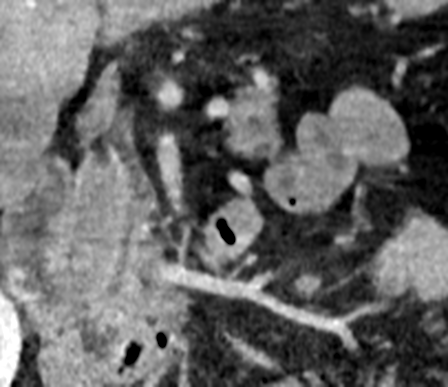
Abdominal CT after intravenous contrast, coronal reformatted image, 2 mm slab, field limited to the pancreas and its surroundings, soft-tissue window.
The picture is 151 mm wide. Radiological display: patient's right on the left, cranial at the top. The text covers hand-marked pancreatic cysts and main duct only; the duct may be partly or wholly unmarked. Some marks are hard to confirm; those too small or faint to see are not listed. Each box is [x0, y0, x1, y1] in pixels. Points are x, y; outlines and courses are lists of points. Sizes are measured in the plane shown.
FINDINGS: This plane does not pass through a cyst. The main duct crosses this plane, about 4 mm in caliber. Main duct at (253, 120).
Summary: Main pancreatic duct up to about 4 mm in this view.